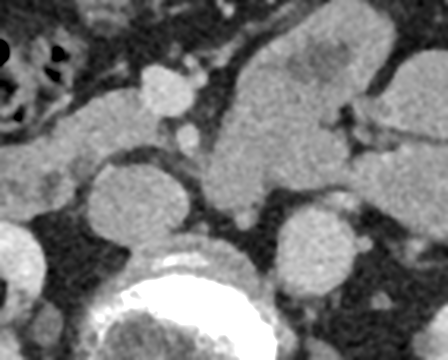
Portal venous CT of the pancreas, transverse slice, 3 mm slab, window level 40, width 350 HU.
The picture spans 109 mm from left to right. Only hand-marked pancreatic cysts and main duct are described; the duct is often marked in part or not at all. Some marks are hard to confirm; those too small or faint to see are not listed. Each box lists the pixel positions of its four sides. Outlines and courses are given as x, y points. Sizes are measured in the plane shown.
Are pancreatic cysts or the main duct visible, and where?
The main pancreatic duct is cut across, about 3 mm wide. Main duct: (71, 168).